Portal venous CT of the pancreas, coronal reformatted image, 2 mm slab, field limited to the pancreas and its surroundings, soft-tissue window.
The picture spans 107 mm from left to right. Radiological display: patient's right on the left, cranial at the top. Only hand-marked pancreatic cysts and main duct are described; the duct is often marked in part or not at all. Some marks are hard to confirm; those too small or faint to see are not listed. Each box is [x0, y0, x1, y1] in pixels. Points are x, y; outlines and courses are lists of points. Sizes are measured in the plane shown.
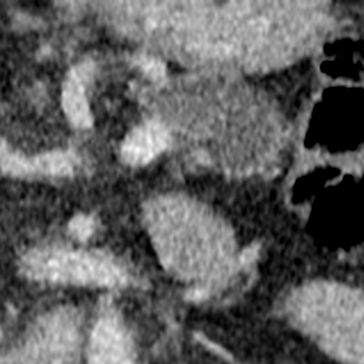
- Cysts: This plane shows a cyst in the pancreas, about 45 x 29 mm.
- Measurements: It measures about 15 HU.
- Position: Position of the cyst: [134, 70, 279, 172].
- Impression: 45 mm cyst in the pancreas.